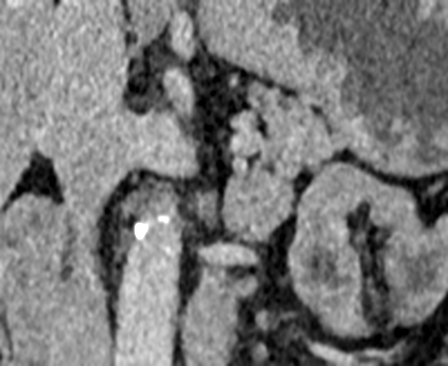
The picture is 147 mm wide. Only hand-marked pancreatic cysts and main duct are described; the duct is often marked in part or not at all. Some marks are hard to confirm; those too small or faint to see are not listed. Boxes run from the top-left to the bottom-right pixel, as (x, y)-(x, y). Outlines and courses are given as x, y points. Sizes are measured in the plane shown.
CT of the pancreas, coronal reformatted image, field of view limited to the pancreatic region, abdominal window (level 50, width 300 HU).
Description: The main duct crosses this plane, about 3 mm wide. Main duct: (285, 107).
Impression: Main duct up to about 3 mm wide where seen.